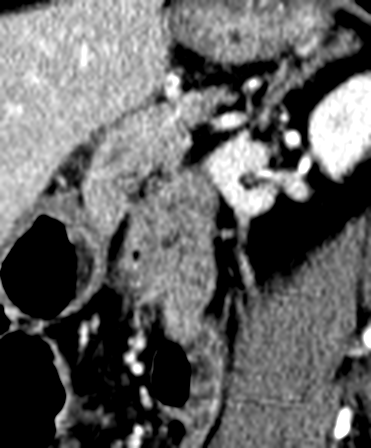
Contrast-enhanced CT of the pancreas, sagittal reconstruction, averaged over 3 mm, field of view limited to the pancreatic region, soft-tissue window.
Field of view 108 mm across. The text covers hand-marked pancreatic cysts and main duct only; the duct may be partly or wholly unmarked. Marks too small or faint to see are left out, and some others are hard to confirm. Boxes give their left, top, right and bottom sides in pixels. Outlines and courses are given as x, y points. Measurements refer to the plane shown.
This plane does not pass through a cyst. The main duct crosses this plane, about 2 mm wide. Main duct at (114, 156).